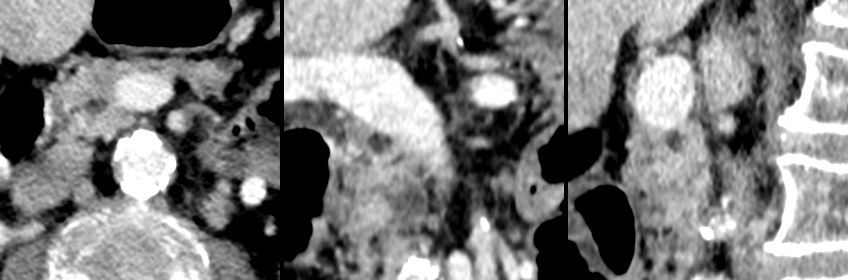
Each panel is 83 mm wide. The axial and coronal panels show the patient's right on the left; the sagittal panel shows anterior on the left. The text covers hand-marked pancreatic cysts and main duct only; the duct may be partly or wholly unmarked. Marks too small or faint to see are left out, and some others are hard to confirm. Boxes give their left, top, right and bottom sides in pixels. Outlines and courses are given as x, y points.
Contrast-enhanced CT of the pancreas, three planes through a lesion (from the left: axial, coronal, sagittal), abdominal window (level 60, width 250 HU).
- Lesion: Pancreatic cystic lesion, seen in three planes. On these planes it measures about 7 mm transverse, 5 mm anteroposterior and 7 mm craniocaudal. One further cystic lesion is also in view.
- Position: Cyst on the axial panel: left=83, top=97, right=107, bottom=113. Position of the cyst on the coronal panel: left=367, top=133, right=391, bottom=155. Cyst on the sagittal panel: left=665, top=131, right=682, bottom=152.
- Impression: 7 mm cystic lesion in the pancreas.